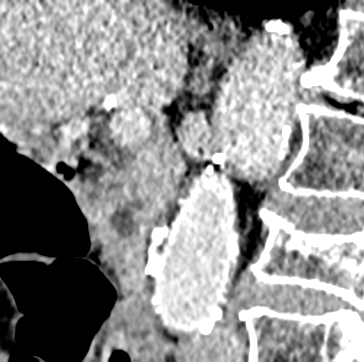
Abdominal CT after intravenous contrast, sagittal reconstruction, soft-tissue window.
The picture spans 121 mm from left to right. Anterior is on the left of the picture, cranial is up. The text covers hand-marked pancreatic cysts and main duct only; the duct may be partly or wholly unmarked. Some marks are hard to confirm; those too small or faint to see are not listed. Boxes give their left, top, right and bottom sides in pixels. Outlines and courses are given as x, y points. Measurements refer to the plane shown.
Findings: Pancreatic cystic lesion, about 12 by 8 mm in this plane. It measures about 15 HU. Position of the cyst: left=111, top=205, right=137, bottom=239.
IMPRESSION: 12 mm cystic lesion in the pancreas.